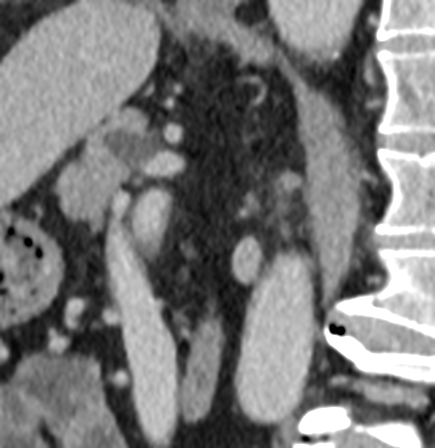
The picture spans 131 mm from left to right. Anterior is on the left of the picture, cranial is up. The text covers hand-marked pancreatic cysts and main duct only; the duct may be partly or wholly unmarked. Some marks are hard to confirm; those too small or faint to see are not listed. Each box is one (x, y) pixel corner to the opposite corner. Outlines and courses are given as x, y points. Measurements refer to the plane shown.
Abdominal CT, portal venous phase, sagittal reformatted image, 2 mm slab, field limited to the pancreas and its surroundings, abdominal window (level 40, width 350 HU).
Pancreatic cyst, about 1.8 x 1.1 cm in this plane. Its attenuation is about 10 HU. Cyst at (101, 127) to (160, 168).